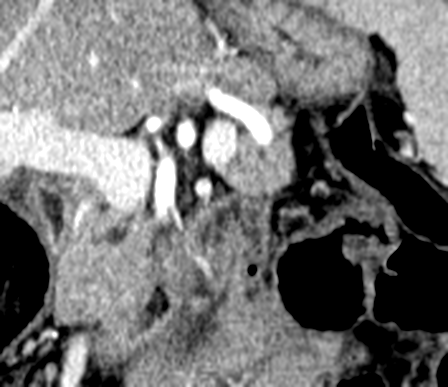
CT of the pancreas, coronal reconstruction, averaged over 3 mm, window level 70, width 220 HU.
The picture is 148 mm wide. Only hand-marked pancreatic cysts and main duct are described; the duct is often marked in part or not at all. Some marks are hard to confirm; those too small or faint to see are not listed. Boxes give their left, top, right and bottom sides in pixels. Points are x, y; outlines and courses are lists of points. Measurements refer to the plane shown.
Description: This plane shows a cystic lesion in the pancreas, about 7 x 5 mm. The main pancreatic duct meets this plane in two places, about 3 mm wide. Cyst: left=107, top=227, right=126, bottom=244. Position of the first duct segment: (103, 206). Second duct segment: (261, 155).
Impression: Cystic lesion in the pancreas. Main pancreatic duct up to about 3 mm in this view.